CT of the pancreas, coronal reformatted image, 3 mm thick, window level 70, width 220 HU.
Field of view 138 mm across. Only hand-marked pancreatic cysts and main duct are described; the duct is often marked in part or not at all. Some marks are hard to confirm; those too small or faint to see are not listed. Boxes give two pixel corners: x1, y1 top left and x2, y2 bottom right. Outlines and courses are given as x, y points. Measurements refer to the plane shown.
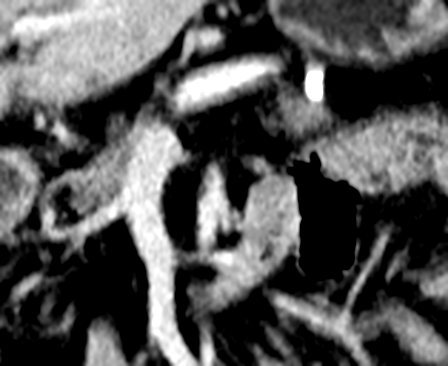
{"cysts": "This plane does not pass through a cyst.", "main duct": "The main duct crosses this plane, about 2 mm wide.", "position": "Position of the main duct: (122, 161).", "impression": "Main pancreatic duct up to about 2 mm in this view."}